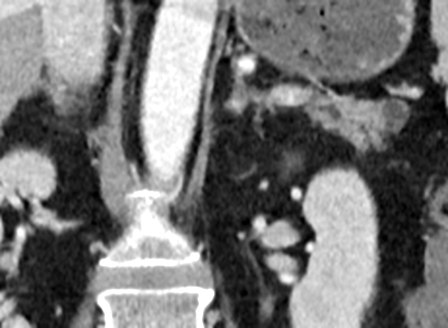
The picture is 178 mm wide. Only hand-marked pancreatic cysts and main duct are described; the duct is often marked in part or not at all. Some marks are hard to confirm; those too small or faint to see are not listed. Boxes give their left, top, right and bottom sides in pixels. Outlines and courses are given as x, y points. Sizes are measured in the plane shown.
Portal venous phase CT of the upper abdomen, coronal reformat, averaged over 2 mm, abdominal window (level 40, width 350 HU).
This plane shows a cystic lesion in the pancreas, about 11 x 9 mm. It measures about -5 HU. Outline of the cyst: (389, 100) (398, 103) (404, 113) (402, 117) (394, 121) (391, 127) (388, 127) (386, 125) (386, 122) (382, 114) (382, 107).